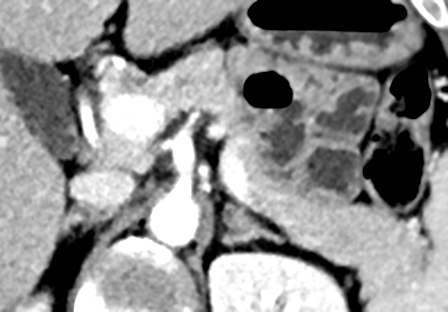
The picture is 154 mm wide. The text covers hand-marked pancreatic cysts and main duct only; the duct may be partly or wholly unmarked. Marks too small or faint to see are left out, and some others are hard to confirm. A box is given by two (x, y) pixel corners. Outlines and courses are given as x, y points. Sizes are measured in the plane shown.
Abdominal CT, portal venous phase, axial slice, 3 mm thick, field of view limited to the pancreatic region, soft-tissue window.
FINDINGS: This slice does not pass through a cyst. The main pancreatic duct is cut across, about 2 mm wide. Position of the main duct: (182, 82).
IMPRESSION: Main pancreatic duct up to about 2 mm in this view.